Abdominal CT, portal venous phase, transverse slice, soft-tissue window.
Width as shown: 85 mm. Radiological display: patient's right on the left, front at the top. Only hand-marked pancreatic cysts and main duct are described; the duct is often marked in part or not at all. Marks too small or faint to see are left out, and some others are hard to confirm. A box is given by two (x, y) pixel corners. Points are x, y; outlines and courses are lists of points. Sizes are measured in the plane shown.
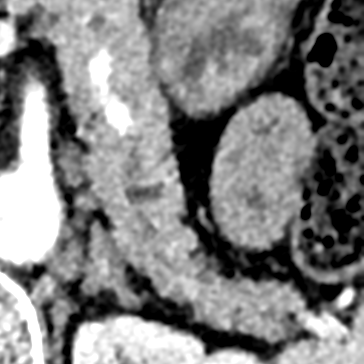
- Cysts: Pancreatic cystic lesion, about 7 by 3 mm in this plane.
- Main duct: The main pancreatic duct meets this plane in three places, about 3 mm in caliber.
- Position: Position of the cyst: (129, 186)-(159, 200). Position of the first duct segment: (97, 22). Second duct segment at (134, 166). Third duct segment at (149, 228).
- Impression: Pancreatic cystic lesion, up to 7 mm. Main duct up to about 3 mm wide where seen.